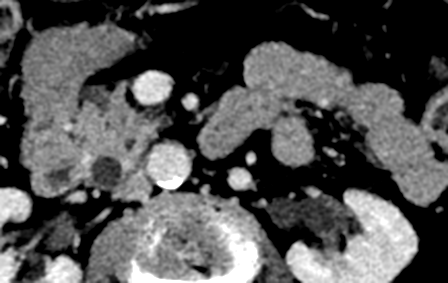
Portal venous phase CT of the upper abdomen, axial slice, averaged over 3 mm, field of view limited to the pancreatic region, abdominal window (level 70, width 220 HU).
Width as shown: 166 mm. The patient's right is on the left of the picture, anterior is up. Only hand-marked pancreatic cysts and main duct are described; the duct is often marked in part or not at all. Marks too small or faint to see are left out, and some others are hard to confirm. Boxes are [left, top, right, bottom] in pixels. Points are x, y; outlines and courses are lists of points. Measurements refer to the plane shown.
Pancreatic cystic lesion, about 12 by 8 mm in this plane. It measures about 20 HU. The main pancreatic duct is cut across, about 4 mm in caliber. Cyst: [81, 85, 108, 113]. Main duct at (129, 143).